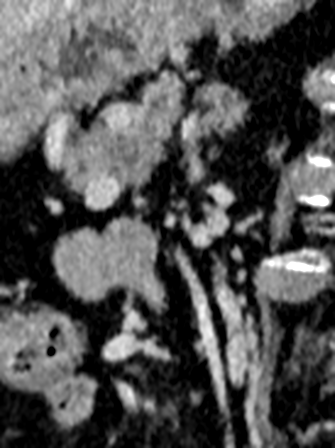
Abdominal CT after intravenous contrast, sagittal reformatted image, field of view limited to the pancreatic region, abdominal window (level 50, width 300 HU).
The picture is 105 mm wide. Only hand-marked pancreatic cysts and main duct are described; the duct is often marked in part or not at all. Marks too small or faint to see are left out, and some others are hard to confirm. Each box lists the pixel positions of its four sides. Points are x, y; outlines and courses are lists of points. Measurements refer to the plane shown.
- Main duct: The main duct crosses this plane, about 2 mm wide.
- Position: Main duct at (161, 99).
- Impression: Main duct up to about 2 mm wide where seen.